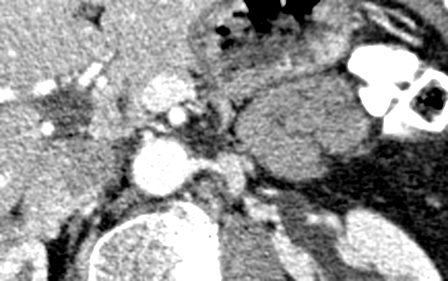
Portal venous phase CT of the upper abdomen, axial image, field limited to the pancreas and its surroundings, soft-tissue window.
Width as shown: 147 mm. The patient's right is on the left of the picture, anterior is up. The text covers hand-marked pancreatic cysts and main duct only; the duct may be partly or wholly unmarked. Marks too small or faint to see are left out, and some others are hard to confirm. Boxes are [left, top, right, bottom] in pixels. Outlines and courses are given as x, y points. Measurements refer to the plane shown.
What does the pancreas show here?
No pancreatic cyst is seen on this slice. The main duct crosses this plane, about 4 mm in caliber. Main duct at (121, 102).